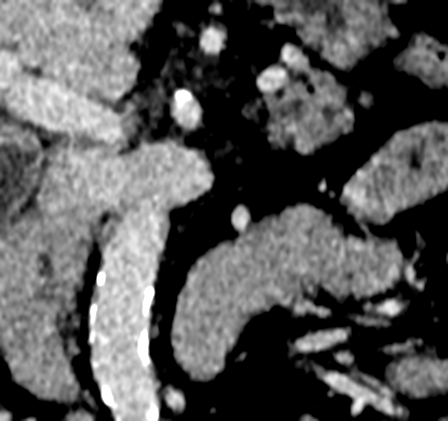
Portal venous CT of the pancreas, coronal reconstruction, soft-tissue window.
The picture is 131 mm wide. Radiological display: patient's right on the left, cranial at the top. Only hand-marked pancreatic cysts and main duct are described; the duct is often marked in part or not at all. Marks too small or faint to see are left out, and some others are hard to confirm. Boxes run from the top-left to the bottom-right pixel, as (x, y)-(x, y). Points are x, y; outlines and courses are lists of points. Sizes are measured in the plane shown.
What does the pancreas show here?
This plane shows a cyst in the pancreas, about 6 x 4 mm. Cyst: (321, 104)-(335, 123).